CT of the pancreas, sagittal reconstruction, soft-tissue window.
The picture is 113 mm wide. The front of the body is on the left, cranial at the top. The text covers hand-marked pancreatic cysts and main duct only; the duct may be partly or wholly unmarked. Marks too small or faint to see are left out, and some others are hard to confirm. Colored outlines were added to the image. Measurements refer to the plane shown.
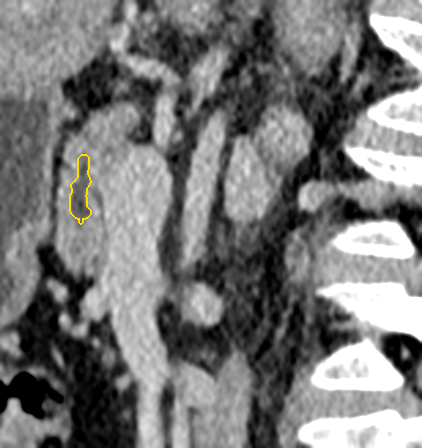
FINDINGS: The yellow outline marks the main pancreatic duct. No pancreatic cyst is seen on this plane. A 20 mm stretch of the main pancreatic duct lies in the plane, about 5 mm in diameter.
Summary: Main duct up to about 5 mm wide where seen.